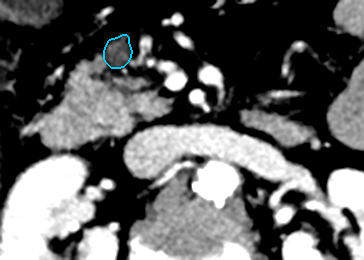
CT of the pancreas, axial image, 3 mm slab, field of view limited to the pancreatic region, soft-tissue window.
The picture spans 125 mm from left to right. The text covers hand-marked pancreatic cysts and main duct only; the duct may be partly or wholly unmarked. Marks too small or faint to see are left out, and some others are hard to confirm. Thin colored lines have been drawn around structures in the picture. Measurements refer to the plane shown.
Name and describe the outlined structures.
The structure outlined in blue is a cystic lesion of the pancreas. There is a pancreatic cyst, measuring about 12 x 9 mm on this slice. Its attenuation is about 30 HU.